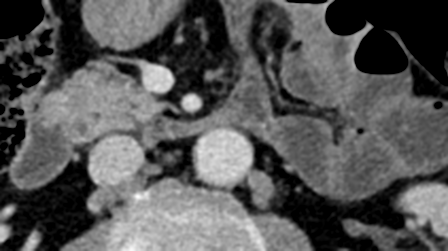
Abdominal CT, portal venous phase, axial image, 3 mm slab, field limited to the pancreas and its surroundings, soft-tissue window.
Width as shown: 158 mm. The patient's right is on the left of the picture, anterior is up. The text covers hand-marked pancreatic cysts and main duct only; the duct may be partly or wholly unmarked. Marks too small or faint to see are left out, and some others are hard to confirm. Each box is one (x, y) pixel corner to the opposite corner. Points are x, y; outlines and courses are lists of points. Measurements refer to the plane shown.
On this image: This slice does not pass through a cyst. The main pancreatic duct is cut across, about 3 mm in caliber. Main duct at (96, 115).
IMPRESSION: Main duct up to about 3 mm wide where seen.